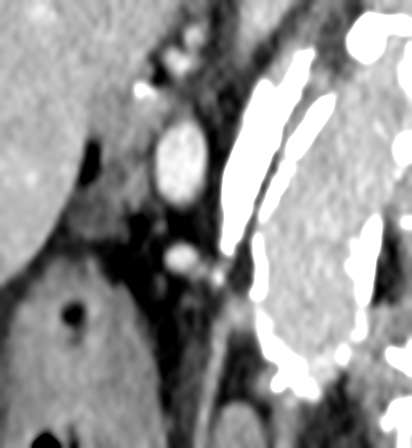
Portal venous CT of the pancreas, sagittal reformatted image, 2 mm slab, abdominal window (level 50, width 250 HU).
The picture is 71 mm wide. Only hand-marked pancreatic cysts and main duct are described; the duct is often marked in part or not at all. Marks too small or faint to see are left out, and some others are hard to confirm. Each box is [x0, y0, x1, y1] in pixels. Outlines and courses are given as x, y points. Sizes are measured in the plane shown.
FINDINGS: A cystic lesion is seen in the pancreas; it measures about 10 by 7 mm here. Its attenuation is about 5 HU. Cyst at [70, 187, 111, 240].
Conclusion: Pancreatic cystic lesion, up to 10 mm.